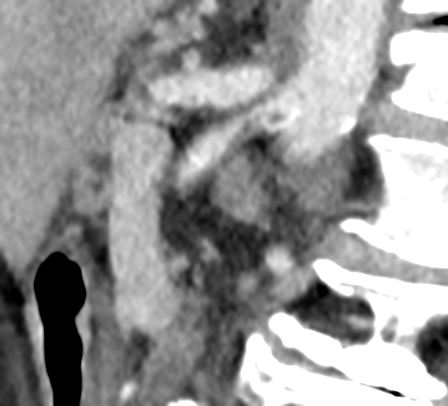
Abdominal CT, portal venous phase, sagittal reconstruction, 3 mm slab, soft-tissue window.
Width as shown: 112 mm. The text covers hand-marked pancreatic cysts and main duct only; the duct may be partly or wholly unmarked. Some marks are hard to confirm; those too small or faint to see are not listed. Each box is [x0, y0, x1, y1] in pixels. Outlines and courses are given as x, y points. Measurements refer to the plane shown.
- Cysts: This plane shows a cystic lesion in the pancreas, about 7 by 6 mm.
- Measurements: It comes within 1 mm of the main duct here.
- Main duct: The main pancreatic duct is cut across, about 3 mm in caliber.
- Position: Position of the cyst: [89, 149, 111, 175]. Main duct: (98, 186).
- Impression: Pancreatic cystic lesion, up to 7 mm. Main pancreatic duct up to about 3 mm in this view.